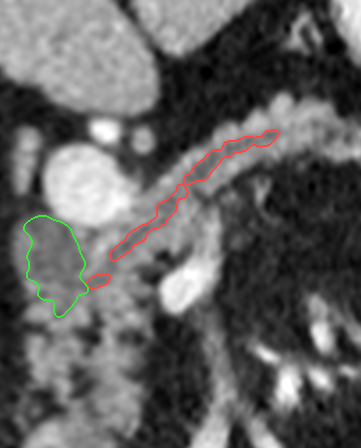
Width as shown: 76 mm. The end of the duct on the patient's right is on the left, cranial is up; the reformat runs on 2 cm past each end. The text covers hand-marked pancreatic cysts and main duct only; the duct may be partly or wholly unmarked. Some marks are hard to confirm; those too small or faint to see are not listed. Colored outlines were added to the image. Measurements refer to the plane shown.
CT of the pancreas, curved reformat following the pancreatic duct, soft-tissue window.
- Outlines: The green outline marks a pancreatic cyst. The structure outlined in red is the main pancreatic duct.
- Cysts: Pancreatic cystic lesion, about 2.1 x 1.2 cm in this plane. It lies cranial to the duct, in the left third of the reformat.
- Measurements: It measures about 20 HU. It lies less than 1 mm from the main pancreatic duct on this image.
- Main duct: The main pancreatic duct meets this plane in three places, about 3 mm wide.
- Impression: 21 mm cystic lesion in the pancreas. Main pancreatic duct up to about 3 mm in this view.